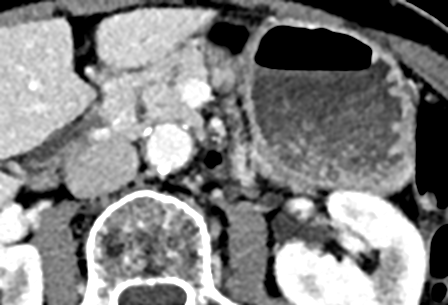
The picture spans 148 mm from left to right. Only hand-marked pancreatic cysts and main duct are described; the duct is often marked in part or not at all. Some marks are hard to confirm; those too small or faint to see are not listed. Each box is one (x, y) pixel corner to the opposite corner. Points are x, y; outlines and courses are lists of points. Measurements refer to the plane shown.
CT of the pancreas, axial slice, 3 mm slab, field of view limited to the pancreatic region, abdominal window (level 60, width 250 HU).
Description: This slice does not pass through a cyst. The main duct crosses this plane, about 4 mm in diameter. Main duct: (140, 108).
Conclusion: Main duct up to about 4 mm wide where seen.